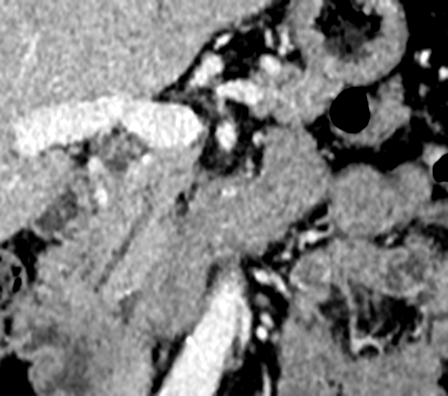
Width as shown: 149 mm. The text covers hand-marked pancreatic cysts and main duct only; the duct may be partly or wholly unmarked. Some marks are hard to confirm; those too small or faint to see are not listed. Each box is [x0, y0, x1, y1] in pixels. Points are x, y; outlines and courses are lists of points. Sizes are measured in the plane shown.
Abdominal CT, portal venous phase, coronal reformat, abdominal window (level 60, width 250 HU).
{"cysts": "No pancreatic cyst is seen on this plane.", "main duct": "The longest visible stretch of the main duct spans about 35 mm, with one further segment on this plane; it is 2 to 4 mm in caliber.", "position": "Course of the first duct segment: 97,288 110,266 125,246 136,224 147,202. Second duct segment at (297, 95).", "impression": "Main duct up to about 4 mm wide where seen."}